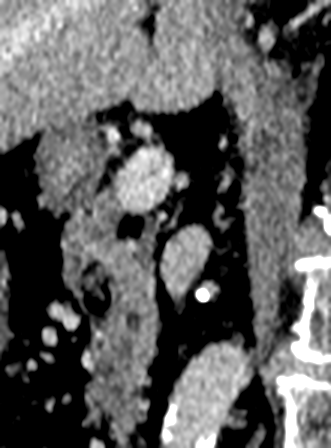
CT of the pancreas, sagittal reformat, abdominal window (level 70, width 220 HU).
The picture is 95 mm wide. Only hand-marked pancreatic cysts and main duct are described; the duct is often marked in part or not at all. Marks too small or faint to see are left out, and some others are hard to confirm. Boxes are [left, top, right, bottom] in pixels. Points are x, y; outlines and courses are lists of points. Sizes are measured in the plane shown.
This plane shows a cystic lesion in the pancreas, about 3 mm. Cyst at (88, 212).